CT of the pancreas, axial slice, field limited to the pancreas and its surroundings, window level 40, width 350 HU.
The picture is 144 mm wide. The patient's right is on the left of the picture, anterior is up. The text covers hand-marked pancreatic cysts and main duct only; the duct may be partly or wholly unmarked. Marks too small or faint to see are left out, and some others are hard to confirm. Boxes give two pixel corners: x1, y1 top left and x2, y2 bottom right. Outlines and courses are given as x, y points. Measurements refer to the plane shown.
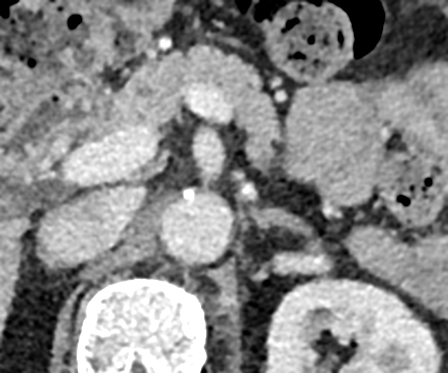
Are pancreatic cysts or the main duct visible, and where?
The main duct crosses this plane, about 3 mm wide. Main duct: (142, 92).